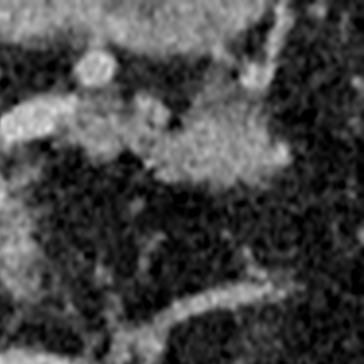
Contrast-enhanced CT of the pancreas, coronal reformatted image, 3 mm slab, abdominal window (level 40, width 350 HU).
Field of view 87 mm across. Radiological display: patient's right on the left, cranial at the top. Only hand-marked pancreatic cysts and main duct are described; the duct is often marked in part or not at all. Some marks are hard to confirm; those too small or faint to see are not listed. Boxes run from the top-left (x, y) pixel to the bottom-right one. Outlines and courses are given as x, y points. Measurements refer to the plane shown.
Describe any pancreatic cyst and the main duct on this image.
A cystic lesion is seen in the pancreas; it measures about 1.7 x 1.1 cm here. Its attenuation is about 5 HU. The edge of the cyst runs through 217,75 231,81 240,95 253,99 259,106 241,126 235,126 222,120 195,121 190,117 194,97.